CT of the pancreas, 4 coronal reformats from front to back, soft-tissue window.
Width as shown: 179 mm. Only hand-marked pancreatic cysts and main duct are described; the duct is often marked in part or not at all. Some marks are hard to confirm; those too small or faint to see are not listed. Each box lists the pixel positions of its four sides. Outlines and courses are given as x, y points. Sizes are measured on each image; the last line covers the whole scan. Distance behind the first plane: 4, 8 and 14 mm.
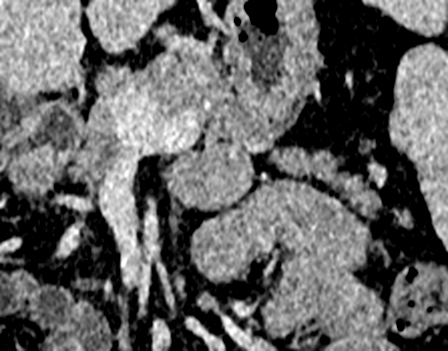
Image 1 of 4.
This plane shows a cystic lesion in the pancreas, about 6 by 2 mm. Cyst at left=220, top=117, right=224, bottom=131.
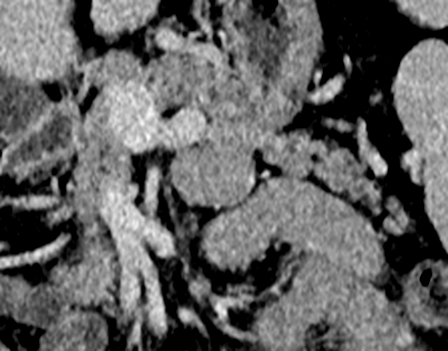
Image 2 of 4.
This plane shows a cystic lesion in the pancreas, about 5 mm. Position of the cyst: (315, 158).
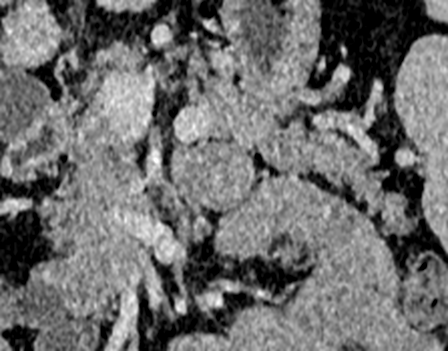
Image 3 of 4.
Pancreatic cystic lesion, about 6 x 4 mm in this plane. Cyst at left=207, top=65, right=216, bottom=78.
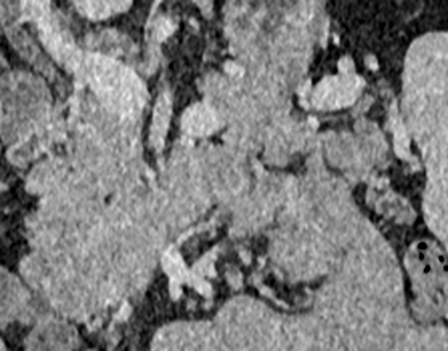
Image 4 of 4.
There is a pancreatic cystic lesion, measuring about 6 by 3 mm on this plane. Position of the cyst: left=104, top=192, right=111, bottom=206.
IMPRESSION: Four pancreatic cysts; the largest measures up to 7 mm.